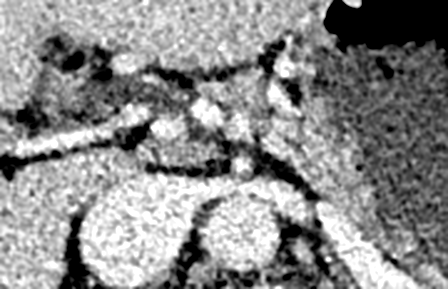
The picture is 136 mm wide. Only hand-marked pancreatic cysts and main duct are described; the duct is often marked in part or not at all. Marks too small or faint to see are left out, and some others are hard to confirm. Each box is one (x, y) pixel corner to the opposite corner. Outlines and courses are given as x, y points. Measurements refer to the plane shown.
Portal venous CT of the pancreas, axial image, field limited to the pancreas and its surroundings, soft-tissue window.
No pancreatic cyst is seen on this slice. The main duct is cut in two separate segments on this slice, about 3 mm wide. The first duct segment runs through 290,141 310,163. Position of the second duct segment: (331, 172).